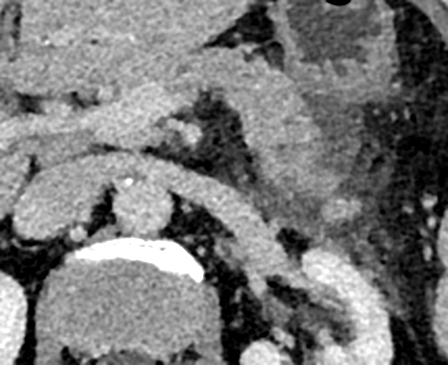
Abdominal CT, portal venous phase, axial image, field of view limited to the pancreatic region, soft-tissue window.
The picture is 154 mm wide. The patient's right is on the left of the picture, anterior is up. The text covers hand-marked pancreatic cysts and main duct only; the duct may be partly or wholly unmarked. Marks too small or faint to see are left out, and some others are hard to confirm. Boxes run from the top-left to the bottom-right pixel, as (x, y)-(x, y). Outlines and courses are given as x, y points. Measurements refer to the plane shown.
FINDINGS: The main duct crosses this plane, about 3 mm wide. Main duct: (181, 69).
IMPRESSION: Main pancreatic duct up to about 3 mm in this view.